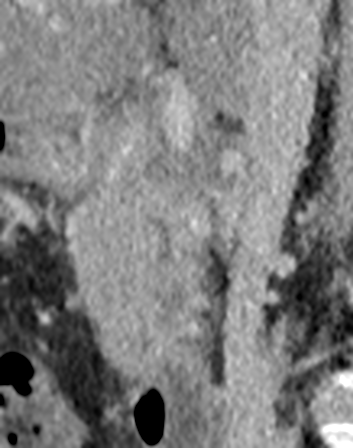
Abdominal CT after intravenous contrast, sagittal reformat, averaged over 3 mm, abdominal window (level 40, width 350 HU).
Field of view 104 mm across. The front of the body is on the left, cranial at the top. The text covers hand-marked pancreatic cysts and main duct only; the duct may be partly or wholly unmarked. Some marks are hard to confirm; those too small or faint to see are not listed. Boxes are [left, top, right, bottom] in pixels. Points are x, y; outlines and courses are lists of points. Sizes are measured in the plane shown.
This plane shows a cystic lesion in the pancreas, about 8 by 4 mm. Cyst at [156, 237, 171, 261].